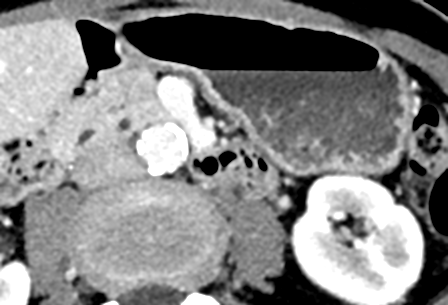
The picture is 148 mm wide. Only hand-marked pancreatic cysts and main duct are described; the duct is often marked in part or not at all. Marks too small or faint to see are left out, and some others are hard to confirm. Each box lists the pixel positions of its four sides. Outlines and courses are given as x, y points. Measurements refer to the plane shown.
Abdominal CT, portal venous phase, axial image, 3 mm thick, field limited to the pancreas and its surroundings, window level 50, width 250 HU.
This slice does not pass through a cyst. The main pancreatic duct is cut across, about 4 mm in diameter. Position of the main duct: (123, 125).